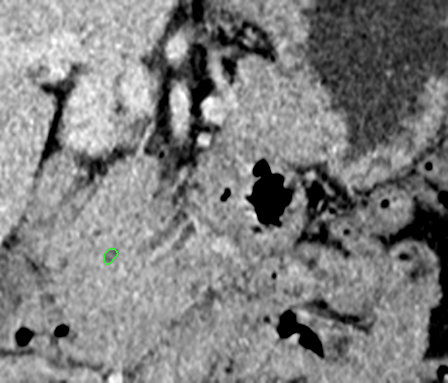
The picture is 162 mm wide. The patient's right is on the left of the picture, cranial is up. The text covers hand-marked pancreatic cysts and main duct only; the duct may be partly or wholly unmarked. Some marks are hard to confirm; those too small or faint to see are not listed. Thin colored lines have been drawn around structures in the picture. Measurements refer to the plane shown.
Abdominal CT, portal venous phase, coronal reconstruction, 2 mm slab, window level 60, width 250 HU.
Findings: The structure outlined in green is a cystic lesion of the pancreas. A cystic lesion is seen in the pancreas; it measures about 6 by 3 mm here.
Conclusion: Cystic lesion in the pancreas.